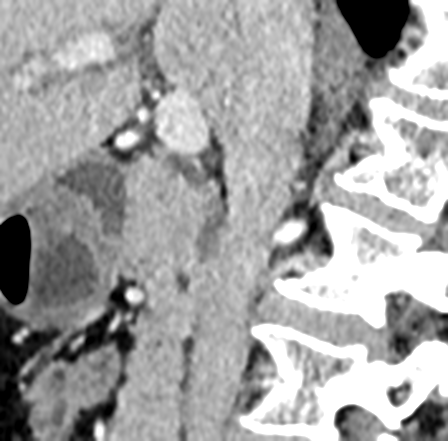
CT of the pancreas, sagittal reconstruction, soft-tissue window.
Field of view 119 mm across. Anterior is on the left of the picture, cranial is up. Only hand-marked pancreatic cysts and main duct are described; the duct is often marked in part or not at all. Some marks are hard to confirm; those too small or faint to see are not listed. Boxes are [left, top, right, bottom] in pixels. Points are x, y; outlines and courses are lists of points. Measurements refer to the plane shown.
FINDINGS: No pancreatic cyst is seen on this plane. The main pancreatic duct is cut across, about 3 mm in diameter. Main duct at (183, 282).
Conclusion: Main pancreatic duct up to about 3 mm in this view.